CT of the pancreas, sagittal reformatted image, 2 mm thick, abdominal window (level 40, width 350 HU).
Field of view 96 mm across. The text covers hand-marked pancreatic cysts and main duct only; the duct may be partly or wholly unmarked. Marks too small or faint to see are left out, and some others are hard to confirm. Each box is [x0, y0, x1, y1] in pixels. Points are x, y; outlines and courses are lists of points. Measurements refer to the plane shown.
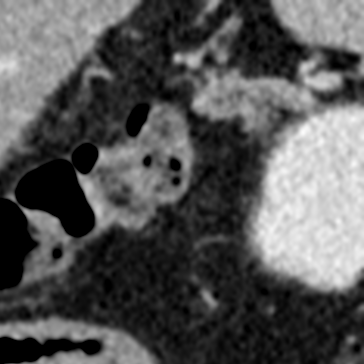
One pancreatic cyst appears as two separate parts on this plane. From left to right on the picture: The first measures about 8 x 3 mm. The second measures about 10 by 6 mm. The first and second lie within 3 mm of each other; together they span about 19 x 7 mm. Outline of the first part: 235,89 240,89 243,92 241,97 222,105 214,103 214,99. The edge of the second part runs through 268,95 274,96 284,104 273,109 267,115 260,116 256,113 249,99.